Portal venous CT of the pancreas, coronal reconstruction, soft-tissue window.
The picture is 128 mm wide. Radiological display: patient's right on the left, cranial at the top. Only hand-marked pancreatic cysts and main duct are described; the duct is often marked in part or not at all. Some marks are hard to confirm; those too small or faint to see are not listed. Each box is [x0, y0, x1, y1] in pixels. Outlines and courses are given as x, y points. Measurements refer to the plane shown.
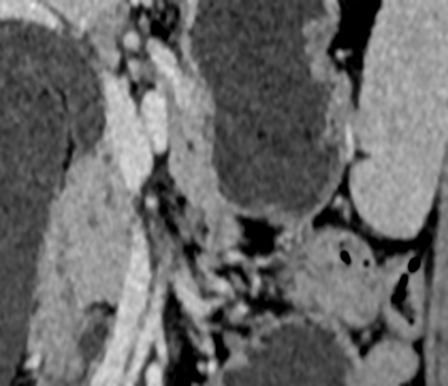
Pancreatic cyst, about 4 mm in this plane. The main pancreatic duct meets this plane in two places, about 2 mm in caliber. Cyst at (92, 220). First duct segment: (107, 157). Second duct segment: (190, 146).